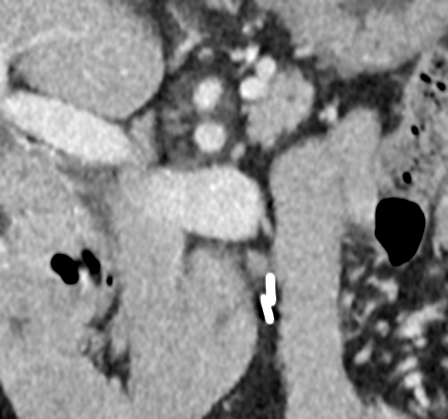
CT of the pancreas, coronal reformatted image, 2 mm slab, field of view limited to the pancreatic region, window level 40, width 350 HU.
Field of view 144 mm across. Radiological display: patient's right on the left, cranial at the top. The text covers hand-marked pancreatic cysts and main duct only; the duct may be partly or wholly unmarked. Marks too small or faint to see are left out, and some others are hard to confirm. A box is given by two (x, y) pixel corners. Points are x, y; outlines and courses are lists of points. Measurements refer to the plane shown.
This plane does not pass through a cyst. The main pancreatic duct is cut across, about 3 mm in diameter. Main duct at (290, 98).